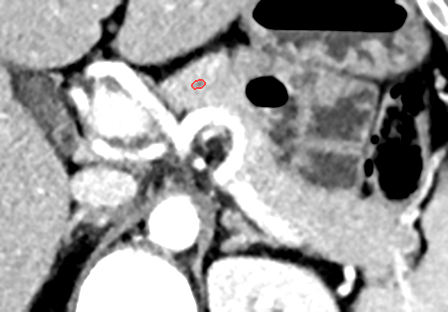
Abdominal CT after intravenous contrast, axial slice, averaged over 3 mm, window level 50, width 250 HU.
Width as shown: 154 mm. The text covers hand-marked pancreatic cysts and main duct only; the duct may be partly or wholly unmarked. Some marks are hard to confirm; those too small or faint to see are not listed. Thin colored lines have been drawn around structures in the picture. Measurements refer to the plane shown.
FINDINGS: The red outline marks the main pancreatic duct. No pancreatic cyst is seen on this slice. The main pancreatic duct is cut across, about 2 mm wide.
IMPRESSION: Main pancreatic duct up to about 2 mm in this view.